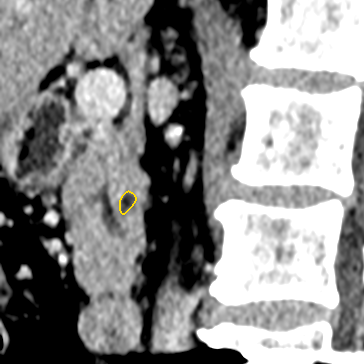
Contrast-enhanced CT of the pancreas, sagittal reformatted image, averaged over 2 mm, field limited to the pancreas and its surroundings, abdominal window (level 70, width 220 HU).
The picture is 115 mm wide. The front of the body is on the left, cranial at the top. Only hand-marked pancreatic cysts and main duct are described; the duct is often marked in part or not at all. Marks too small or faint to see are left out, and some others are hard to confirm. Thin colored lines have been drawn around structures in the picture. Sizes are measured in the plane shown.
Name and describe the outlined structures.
The structure outlined in yellow is a cystic lesion of the pancreas. This plane shows a cystic lesion in the pancreas, about 7 by 4 mm.